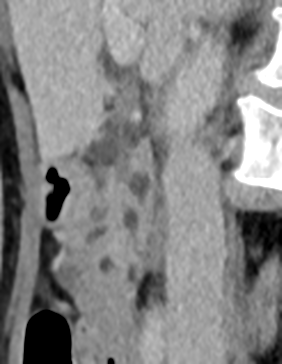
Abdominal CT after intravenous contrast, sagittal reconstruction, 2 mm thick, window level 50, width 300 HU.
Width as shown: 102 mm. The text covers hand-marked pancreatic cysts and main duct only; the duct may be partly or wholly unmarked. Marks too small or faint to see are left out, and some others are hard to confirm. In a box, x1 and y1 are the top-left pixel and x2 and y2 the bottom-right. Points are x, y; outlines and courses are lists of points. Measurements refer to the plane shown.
Findings: This plane shows four cystic areas. From left to right on the picture: The first measures about 4 mm. The second is about 5 mm. The third is about 27 by 12 mm. The fourth is about 8 x 6 mm. The first, third and fourth belong to a single lesion that the plane cuts more than once. Position of the first area: (98, 181). Second area: (106, 264). The edge of the third area runs through 103,123 114,123 122,128 128,123 133,125 146,124 148,125 148,130 135,141 133,147 129,150 125,149 122,137 117,140 115,143 118,151 117,159 110,165 90,170 85,160 86,150 90,144 95,143 100,138 99,126. The edge of the fourth area runs through 138,172 144,176 148,182 143,194 134,193 131,185 131,180.
IMPRESSION: Two pancreatic cysts in this view.